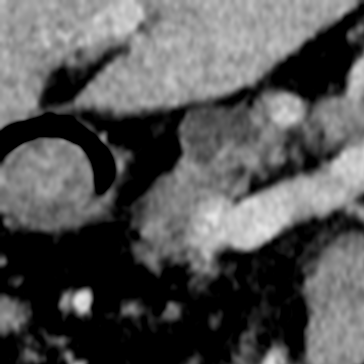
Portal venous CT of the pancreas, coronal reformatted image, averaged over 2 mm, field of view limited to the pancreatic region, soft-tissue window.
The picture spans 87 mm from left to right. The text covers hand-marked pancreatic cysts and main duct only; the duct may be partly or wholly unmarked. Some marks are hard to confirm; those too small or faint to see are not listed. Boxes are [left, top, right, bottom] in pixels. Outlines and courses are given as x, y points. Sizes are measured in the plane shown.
Description: This plane shows a cystic lesion in the pancreas, about 17 by 12 mm. Its attenuation is about 15 HU. Outline of the cyst: 204,102 214,102 225,108 238,110 245,114 245,120 242,132 238,136 228,139 208,165 200,168 190,157 187,145 181,136 181,121 191,108.
IMPRESSION: 17 mm cystic lesion in the pancreas.